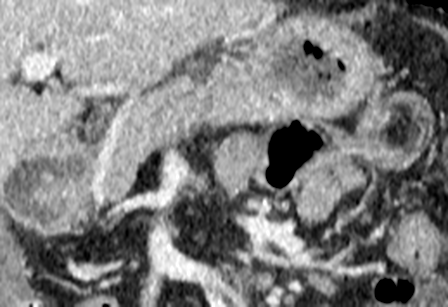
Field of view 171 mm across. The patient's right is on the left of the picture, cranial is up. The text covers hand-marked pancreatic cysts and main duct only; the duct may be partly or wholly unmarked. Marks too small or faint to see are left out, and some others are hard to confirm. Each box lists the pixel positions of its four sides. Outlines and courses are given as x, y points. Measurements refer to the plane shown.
Portal venous phase CT of the upper abdomen, coronal reformatted image, averaged over 2 mm, soft-tissue window.
- Cysts: This plane shows a cystic lesion in the pancreas, about 1.9 x 1.0 cm.
- Measurements: It measures about 10 HU, against about 90 HU in the tissue around it.
- Position: The edge of the cyst runs through (215, 43) (221, 45) (222, 54) (220, 61) (208, 75) (205, 84) (202, 86) (195, 86) (186, 73) (190, 68) (200, 66) (203, 62) (200, 58) (194, 56) (194, 53) (202, 47) (206, 47).
- Impression: 19 mm cystic lesion in the pancreas.